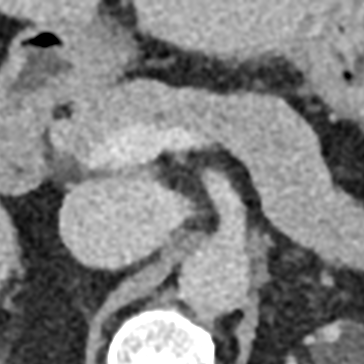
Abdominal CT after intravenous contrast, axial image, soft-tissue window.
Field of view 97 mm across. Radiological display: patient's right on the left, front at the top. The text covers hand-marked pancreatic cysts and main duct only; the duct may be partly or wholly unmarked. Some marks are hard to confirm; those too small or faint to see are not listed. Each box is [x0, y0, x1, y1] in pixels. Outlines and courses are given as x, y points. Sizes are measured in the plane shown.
On this image: Pancreatic cystic lesion, about 3 mm in this plane. Cyst: (158, 115).
IMPRESSION: Pancreatic cystic lesion.